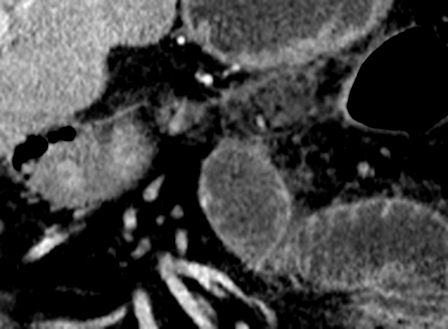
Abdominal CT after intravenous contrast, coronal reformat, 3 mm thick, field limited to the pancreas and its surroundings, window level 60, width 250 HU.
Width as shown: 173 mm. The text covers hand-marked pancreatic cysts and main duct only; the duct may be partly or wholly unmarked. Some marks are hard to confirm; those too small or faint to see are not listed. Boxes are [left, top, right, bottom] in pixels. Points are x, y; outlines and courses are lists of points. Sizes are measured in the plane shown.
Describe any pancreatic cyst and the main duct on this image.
This plane shows a cyst in the pancreas, about 10 by 6 mm. Outline of the cyst: 191,106 202,106 206,112 197,115 191,122 188,123 185,121 183,113 187,108.